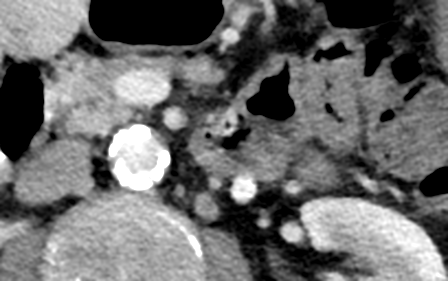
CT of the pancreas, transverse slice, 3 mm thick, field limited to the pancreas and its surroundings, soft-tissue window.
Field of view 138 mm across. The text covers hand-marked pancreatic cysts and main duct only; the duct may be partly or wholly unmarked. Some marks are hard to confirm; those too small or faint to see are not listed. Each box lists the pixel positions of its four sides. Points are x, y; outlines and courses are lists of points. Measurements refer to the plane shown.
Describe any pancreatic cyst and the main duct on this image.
Pancreatic cyst, about 5 mm in this plane. Cyst at left=85, top=96, right=100, bottom=107.